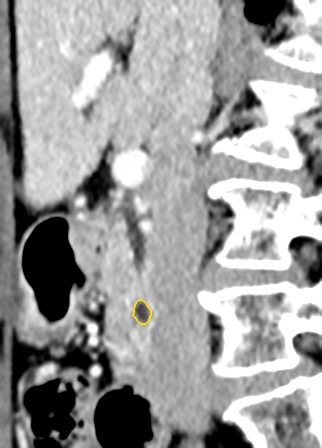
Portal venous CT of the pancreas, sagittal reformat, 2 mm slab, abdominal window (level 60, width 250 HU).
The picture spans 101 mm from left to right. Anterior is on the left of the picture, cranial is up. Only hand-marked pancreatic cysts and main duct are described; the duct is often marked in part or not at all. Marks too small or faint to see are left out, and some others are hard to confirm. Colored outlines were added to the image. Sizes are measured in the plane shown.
{"outlines": "The structure outlined in yellow is the main pancreatic duct.", "cysts": "This plane does not pass through a cyst.", "main duct": "The main duct crosses this plane, about 4 mm wide.", "impression": "Main pancreatic duct up to about 4 mm in this view."}